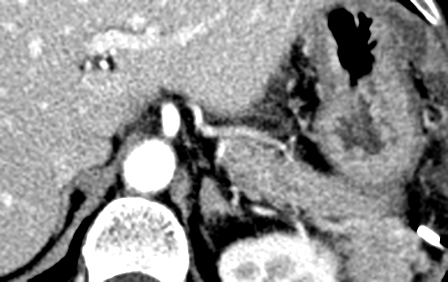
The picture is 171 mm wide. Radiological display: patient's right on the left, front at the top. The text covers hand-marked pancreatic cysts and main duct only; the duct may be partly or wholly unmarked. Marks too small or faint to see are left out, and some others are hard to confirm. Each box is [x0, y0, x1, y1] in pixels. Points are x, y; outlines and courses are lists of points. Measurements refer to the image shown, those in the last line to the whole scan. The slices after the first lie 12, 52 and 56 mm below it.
Abdominal CT after intravenous contrast, series of 4 axial images, cranial to caudal, soft-tissue window.
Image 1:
No pancreatic cyst is seen on this slice. A 14 mm stretch of the main pancreatic duct lies in the plane, about 3 mm in caliber. Course of the main duct: 273,172 296,189.
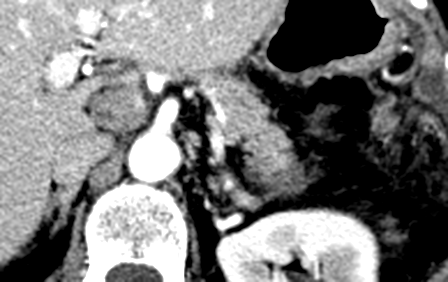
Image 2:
No pancreatic cyst is seen on this slice. The main pancreatic duct is cut across, about 2 mm in diameter. Position of the main duct: (240, 101).
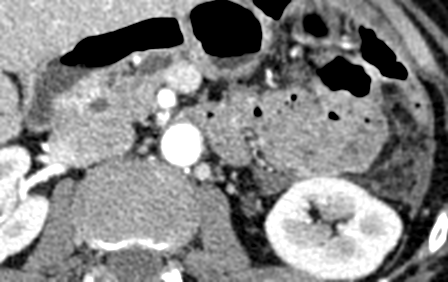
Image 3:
A cystic lesion is seen in the pancreas; it measures about 14 x 7 mm here. Cyst at [138, 55, 171, 75].
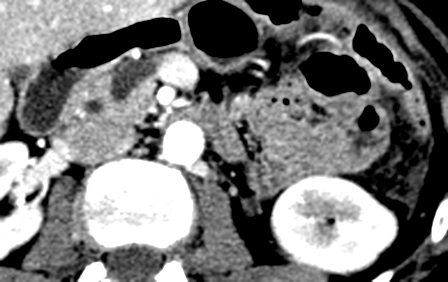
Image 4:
There is a pancreatic cystic lesion, measuring about 2.1 x 1.0 cm on this slice. The main pancreatic duct is cut across, about 3 mm in caliber. Position of the cyst: [110, 58, 156, 100]. Main duct: (91, 106).
Impression: Pancreatic cystic lesion, up to 28 mm. Main pancreatic duct up to about 3 mm.